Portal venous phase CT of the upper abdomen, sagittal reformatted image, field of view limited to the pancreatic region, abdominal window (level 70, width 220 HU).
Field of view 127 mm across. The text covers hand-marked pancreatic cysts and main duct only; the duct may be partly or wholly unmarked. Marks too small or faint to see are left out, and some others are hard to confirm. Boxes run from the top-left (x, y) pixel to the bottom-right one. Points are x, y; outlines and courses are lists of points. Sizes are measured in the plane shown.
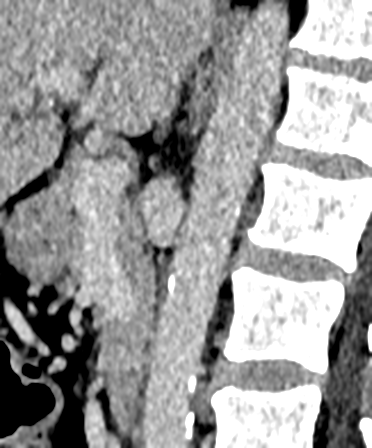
The main duct crosses this plane, about 2 mm in caliber. Main duct at (73, 212).